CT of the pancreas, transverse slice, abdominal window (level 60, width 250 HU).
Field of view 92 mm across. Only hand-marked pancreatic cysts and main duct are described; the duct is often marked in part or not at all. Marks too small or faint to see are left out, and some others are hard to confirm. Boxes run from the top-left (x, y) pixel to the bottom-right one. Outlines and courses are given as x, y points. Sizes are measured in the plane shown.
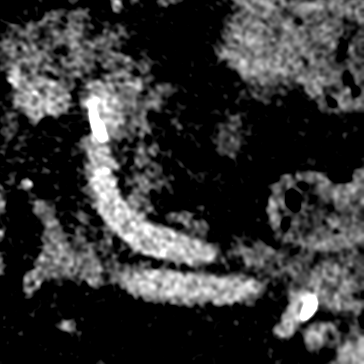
Findings: There is a pancreatic cystic lesion, measuring about 7 x 5 mm on this slice. It is cut off by the edge of the picture. Cyst at (343, 252) to (363, 279).
IMPRESSION: Cystic lesion in the pancreas.